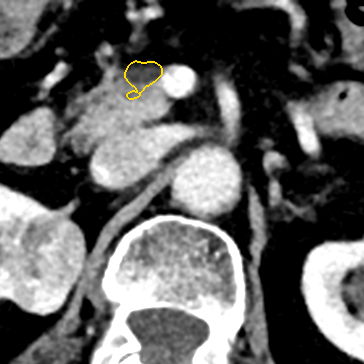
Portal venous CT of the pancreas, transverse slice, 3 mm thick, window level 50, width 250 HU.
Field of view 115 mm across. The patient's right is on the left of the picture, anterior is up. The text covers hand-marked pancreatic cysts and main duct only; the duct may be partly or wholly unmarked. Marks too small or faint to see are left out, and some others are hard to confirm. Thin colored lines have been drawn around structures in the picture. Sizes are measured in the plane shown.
Findings: The structure outlined in yellow is a cystic lesion of the pancreas. This slice shows a cyst in the pancreas, about 14 by 8 mm.
Conclusion: Pancreatic cyst.